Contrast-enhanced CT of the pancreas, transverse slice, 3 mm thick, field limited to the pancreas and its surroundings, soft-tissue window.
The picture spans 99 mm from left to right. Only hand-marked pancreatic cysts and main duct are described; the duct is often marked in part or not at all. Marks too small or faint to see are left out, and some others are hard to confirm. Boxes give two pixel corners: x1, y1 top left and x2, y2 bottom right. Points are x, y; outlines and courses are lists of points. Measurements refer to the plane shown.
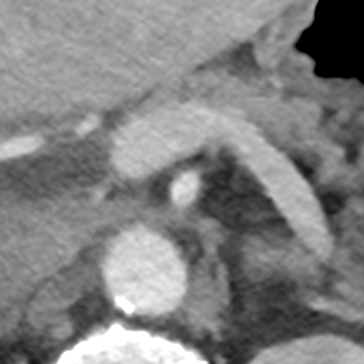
This slice shows a cyst in the pancreas, about 5 mm. The main pancreatic duct is cut across, about 2 mm in diameter. Position of the cyst: x1=176 y1=82 x2=190 y2=100. Main duct at (209, 92).